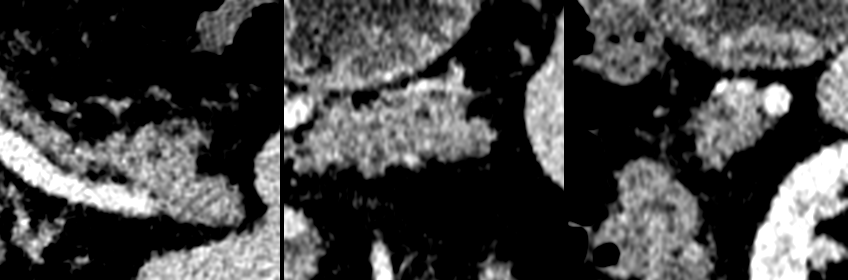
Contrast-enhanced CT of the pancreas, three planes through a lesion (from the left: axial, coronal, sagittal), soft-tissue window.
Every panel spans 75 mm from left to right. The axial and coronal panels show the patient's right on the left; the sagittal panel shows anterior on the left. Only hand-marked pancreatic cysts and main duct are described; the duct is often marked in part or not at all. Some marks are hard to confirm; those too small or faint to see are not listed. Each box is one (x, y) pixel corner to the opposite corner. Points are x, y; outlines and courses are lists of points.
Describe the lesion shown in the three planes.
Pancreatic cystic lesion, seen in three planes. Here it spans about 4 mm from side to side, 5 mm from front to back and 4 mm from top to bottom. The panels also cut one other cystic lesion. Cyst on the axial panel at (155, 155). Position of the cyst on the coronal panel: (423, 113). Cyst on the sagittal panel at (723, 113).